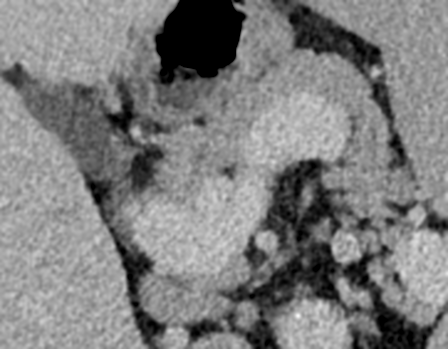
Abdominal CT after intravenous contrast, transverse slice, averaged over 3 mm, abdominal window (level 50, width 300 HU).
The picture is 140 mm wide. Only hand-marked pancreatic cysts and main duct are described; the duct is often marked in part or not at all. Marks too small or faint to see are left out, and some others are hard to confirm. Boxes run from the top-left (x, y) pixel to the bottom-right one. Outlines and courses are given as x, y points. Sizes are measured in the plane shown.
FINDINGS: The main duct crosses this plane, about 3 mm wide. Main duct at (200, 157).
IMPRESSION: Main duct up to about 3 mm wide where seen.